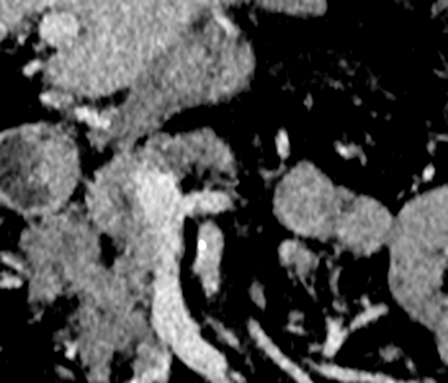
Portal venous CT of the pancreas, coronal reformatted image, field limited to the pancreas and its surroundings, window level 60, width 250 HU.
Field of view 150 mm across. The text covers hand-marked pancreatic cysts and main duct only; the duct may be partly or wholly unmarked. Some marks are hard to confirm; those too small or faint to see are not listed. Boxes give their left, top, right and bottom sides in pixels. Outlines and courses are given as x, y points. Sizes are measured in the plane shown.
{"cysts": "A cystic lesion is seen in the pancreas; it measures about 5 mm here.", "position": "Position of the cyst: (100, 309).", "impression": "Pancreatic cystic lesion, up to 5 mm."}